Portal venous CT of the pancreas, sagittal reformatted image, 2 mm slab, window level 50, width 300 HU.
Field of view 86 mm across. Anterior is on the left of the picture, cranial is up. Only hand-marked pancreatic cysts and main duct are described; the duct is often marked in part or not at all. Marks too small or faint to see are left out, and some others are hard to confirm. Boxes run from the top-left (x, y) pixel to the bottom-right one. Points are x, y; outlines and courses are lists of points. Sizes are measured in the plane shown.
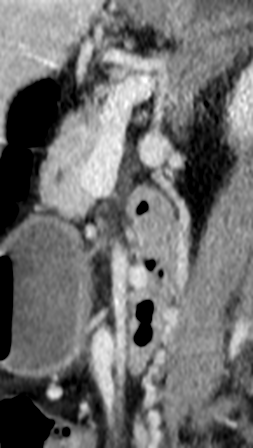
Findings: This plane does not pass through a cyst. The main duct crosses this plane, about 3 mm wide. Position of the main duct: (59, 177).
Conclusion: Main pancreatic duct up to about 3 mm in this view.